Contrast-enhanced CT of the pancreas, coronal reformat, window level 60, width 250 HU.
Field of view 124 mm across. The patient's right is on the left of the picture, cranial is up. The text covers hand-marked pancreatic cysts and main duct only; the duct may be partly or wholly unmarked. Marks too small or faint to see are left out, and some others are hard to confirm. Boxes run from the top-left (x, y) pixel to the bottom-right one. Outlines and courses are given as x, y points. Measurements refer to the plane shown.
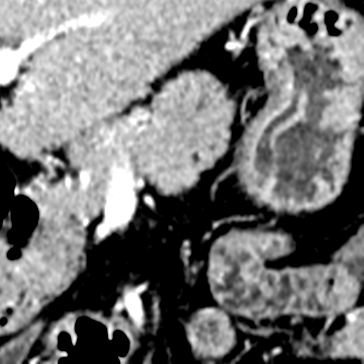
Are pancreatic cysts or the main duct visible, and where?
Pancreatic cystic lesion, about 4 mm in this plane. The main duct crosses this plane, about 2 mm wide. Cyst: (194, 155). Main duct: (201, 105).